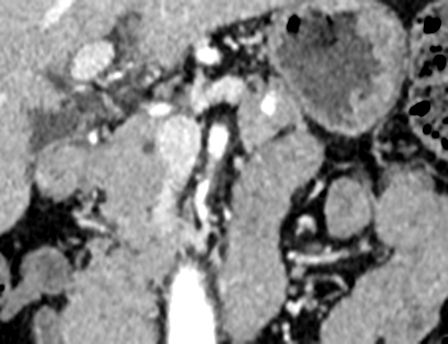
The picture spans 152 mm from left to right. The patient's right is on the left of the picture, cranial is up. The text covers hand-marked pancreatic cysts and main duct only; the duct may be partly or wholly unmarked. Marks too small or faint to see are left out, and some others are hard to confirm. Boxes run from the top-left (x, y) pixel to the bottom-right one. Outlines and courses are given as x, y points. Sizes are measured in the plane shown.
Abdominal CT, portal venous phase, coronal reformatted image, field limited to the pancreas and its surroundings, abdominal window (level 50, width 300 HU).
This plane does not pass through a cyst. The main duct crosses this plane, about 4 mm in diameter. Main duct at (148, 148).